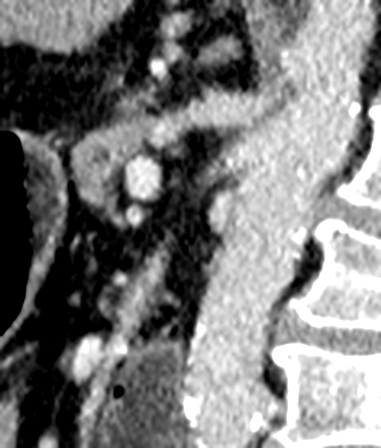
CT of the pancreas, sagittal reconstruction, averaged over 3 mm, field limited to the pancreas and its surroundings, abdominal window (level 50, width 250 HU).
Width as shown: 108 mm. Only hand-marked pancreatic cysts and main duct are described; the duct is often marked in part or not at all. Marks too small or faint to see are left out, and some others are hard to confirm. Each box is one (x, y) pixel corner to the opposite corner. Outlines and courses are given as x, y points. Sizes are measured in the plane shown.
- Cysts: No pancreatic cyst is seen on this plane.
- Main duct: The main pancreatic duct is cut across, about 4 mm in caliber.
- Position: Main duct at (102, 154).
- Impression: Main pancreatic duct up to about 4 mm in this view.